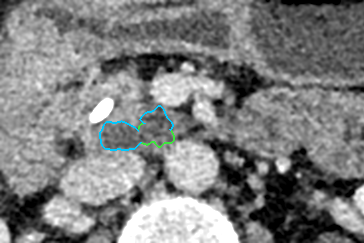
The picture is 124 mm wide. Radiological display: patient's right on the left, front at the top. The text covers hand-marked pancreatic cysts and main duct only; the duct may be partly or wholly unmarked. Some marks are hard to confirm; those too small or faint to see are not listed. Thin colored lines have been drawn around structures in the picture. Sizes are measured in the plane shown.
Portal venous CT of the pancreas, axial slice, 3 mm slab, soft-tissue window.
FINDINGS: The structure outlined in blue is a cystic lesion of the pancreas. The structure outlined in green is the main pancreatic duct. One pancreatic cyst appears as two separate parts on this slice. From left to right on the picture: The first is about 14 x 9 mm. The second measures about 1.1 x 1.0 cm. The first and second lie within 3 mm of each other; together they span about 25 x 11 mm. The first measures about 25 HU, against about 90 HU in the tissue around it. The first comes within 1 mm of the main duct here. The attenuation of the second is about 10 HU. The second comes within 1 mm of the main duct here. The main duct can be followed for about 12 mm on this slice, about 4 mm wide.
Summary: Pancreatic cyst. Main pancreatic duct up to about 4 mm in this view.